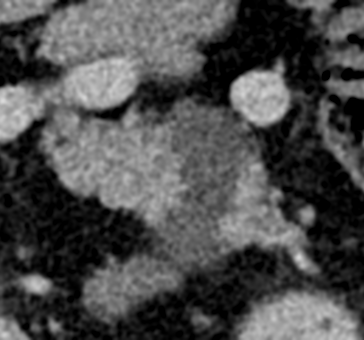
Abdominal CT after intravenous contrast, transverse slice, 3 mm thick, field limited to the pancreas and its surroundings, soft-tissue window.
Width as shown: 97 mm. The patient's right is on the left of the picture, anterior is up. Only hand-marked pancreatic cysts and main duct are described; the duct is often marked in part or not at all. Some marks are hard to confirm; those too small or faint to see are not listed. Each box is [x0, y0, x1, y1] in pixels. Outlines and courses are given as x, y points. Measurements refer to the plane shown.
- Cysts: A cystic lesion is seen in the pancreas; it measures about 46 x 24 mm here.
- Measurements: It measures about 10 HU.
- Position: Outline of the cyst: 186,100 197,104 207,104 228,113 254,140 257,147 255,154 242,169 232,209 224,219 223,234 228,240 227,248 216,260 192,269 178,265 162,247 155,234 159,219 176,203 183,189 177,160 170,153 165,139 170,113 176,104.
- Impression: Cystic lesion in the pancreas.